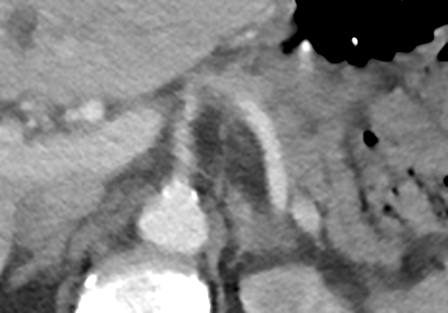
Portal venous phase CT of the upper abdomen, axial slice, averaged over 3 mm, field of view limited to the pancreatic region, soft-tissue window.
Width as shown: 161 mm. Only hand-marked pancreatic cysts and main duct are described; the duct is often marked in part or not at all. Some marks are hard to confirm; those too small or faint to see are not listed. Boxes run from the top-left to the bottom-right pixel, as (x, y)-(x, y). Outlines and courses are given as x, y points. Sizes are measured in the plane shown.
FINDINGS: A 12 mm stretch of the main pancreatic duct lies in the plane, about 3 mm in diameter. Course of the main duct: (323, 161) (329, 183).
IMPRESSION: Main duct up to about 3 mm wide where seen.